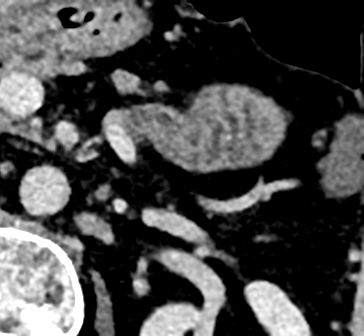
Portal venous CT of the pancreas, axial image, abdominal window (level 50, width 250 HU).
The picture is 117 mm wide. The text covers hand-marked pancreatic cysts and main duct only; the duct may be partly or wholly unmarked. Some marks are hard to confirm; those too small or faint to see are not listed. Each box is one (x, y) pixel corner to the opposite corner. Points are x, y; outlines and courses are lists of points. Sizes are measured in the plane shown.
Pancreatic cyst, about 5 mm in this plane. Position of the cyst: (163, 119).